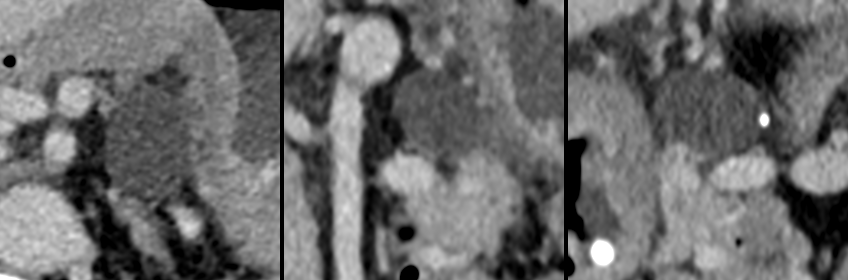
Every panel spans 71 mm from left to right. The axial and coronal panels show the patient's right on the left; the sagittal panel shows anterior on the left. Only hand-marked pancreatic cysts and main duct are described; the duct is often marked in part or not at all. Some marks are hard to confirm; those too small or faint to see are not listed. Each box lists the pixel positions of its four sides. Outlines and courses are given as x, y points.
Portal venous CT of the pancreas, axial, coronal and sagittal images through one lesion, left to right, window level 50, width 250 HU.
{"lesion": "Pancreatic cystic lesion, seen in three planes. Here it spans about 23 mm from side to side, 29 mm from front to back and 22 mm from top to bottom. Volume: about 7.4 mL.", "measurements": "It measures about 5 HU.", "main duct": "The main duct can be seen on the coronal and sagittal panels, about 2 mm wide.", "position": "Outline of the cyst on the axial panel: (141, 85) (159, 87) (174, 97) (179, 102) (188, 126) (191, 172) (170, 191) (159, 196) (140, 196) (119, 188) (114, 184) (103, 160) (106, 128) (112, 114) (124, 98). Outline of the cyst on the coronal panel: (424, 68) (446, 71) (461, 79) (475, 96) (474, 128) (478, 140) (476, 147) (466, 155) (440, 154) (419, 145) (407, 135) (400, 121) (392, 112) (393, 94) (398, 82) (405, 75). The edge of the cyst on the sagittal panel runs through (718, 67) (725, 68) (758, 90) (766, 101) (767, 107) (756, 120) (757, 132) (754, 136) (746, 137) (721, 151) (701, 153) (681, 141) (673, 140) (661, 131) (662, 122) (657, 115) (654, 103) (657, 88) (675, 71) (711, 70).", "impression": "29 mm cystic lesion in the pancreas."}